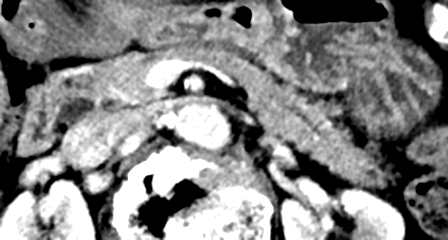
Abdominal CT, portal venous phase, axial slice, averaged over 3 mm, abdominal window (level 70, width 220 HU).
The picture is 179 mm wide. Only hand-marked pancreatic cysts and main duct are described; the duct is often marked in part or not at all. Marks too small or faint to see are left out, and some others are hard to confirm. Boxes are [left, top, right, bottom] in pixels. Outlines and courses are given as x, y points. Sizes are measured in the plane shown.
Findings: The main pancreatic duct runs in this plane for about 20 mm, about 3 mm wide. The main duct runs through 290,108 307,121 324,136.
Summary: Main pancreatic duct up to about 3 mm in this view.